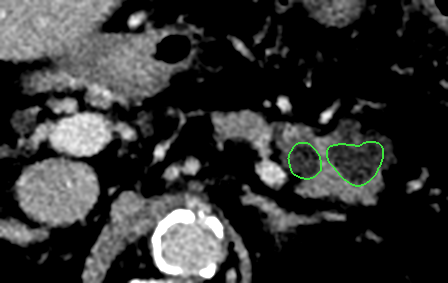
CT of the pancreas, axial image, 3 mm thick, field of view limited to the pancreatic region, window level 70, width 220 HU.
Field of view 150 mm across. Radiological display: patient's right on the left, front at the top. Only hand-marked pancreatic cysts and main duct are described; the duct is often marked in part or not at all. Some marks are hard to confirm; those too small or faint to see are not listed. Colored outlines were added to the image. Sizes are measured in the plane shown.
Findings: The green outlines mark pancreatic cysts. Two pancreatic cystic lesions are seen on this slice. From left to right on the picture: The first measures about 12 by 10 mm. The second is about 18 by 13 mm. The attenuation of the first is about 0 HU.
Impression: Two pancreatic cysts in this view.